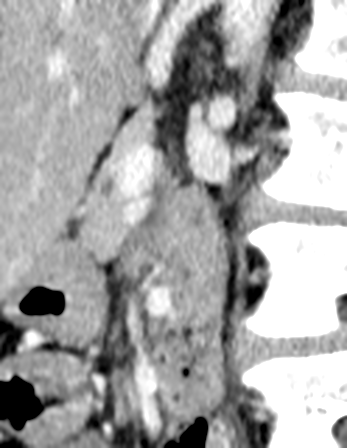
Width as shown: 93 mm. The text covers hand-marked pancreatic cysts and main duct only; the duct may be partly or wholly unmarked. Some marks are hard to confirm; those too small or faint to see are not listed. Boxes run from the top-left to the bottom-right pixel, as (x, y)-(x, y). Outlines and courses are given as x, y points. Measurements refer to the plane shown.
Portal venous phase CT of the upper abdomen, sagittal reformatted image, averaged over 2 mm, field of view limited to the pancreatic region, abdominal window (level 50, width 250 HU).
FINDINGS: This plane does not pass through a cyst. The main pancreatic duct is cut across, about 3 mm in caliber. Main duct at (106, 187).
Conclusion: Main duct up to about 3 mm wide where seen.